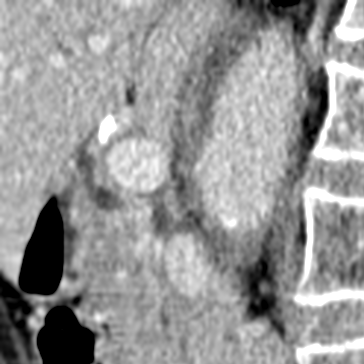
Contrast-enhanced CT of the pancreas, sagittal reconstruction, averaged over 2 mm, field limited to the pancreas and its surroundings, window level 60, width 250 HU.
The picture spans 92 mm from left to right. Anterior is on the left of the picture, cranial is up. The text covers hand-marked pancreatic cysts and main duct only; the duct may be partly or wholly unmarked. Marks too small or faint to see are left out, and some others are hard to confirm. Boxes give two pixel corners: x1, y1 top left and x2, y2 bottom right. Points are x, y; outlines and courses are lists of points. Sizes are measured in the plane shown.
Findings: Pancreatic cyst, about 10 by 6 mm in this plane. Outline of the cyst: 89,180 117,194 119,203 111,209 101,209 93,205 87,188.
Impression: Pancreatic cyst.